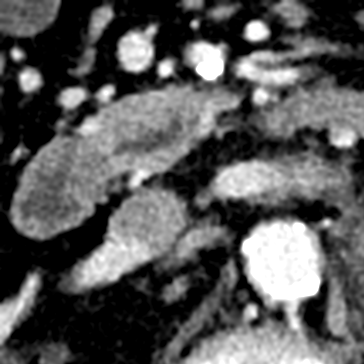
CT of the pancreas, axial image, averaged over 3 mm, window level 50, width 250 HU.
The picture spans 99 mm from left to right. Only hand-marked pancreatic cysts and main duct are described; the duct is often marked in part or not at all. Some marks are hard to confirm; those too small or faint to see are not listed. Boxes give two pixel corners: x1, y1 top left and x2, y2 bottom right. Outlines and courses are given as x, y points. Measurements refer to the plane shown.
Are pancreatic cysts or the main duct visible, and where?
There is a pancreatic cystic lesion, measuring about 20 x 7 mm on this slice. Its attenuation is about 15 HU; the surrounding tissue measures about 75 HU. Outline of the cyst: 171,115 179,117 182,128 182,136 174,145 159,148 149,153 127,152 116,154 114,152 115,147 124,139 134,138 143,131 164,127.